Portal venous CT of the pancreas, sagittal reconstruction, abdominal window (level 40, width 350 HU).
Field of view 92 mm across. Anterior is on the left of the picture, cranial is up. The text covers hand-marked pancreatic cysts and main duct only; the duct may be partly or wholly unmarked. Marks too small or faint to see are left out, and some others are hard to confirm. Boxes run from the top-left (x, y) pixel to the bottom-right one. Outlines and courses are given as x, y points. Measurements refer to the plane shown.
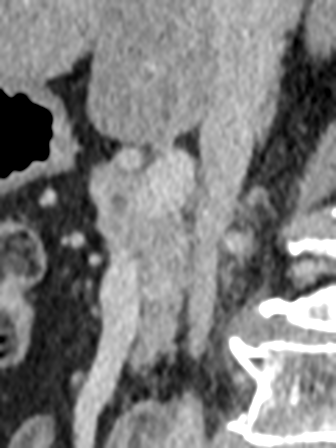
- Cysts: This plane shows a cystic lesion in the pancreas, about 6 x 4 mm.
- Position: Position of the cyst: (111, 193) to (125, 213).
- Impression: Pancreatic cystic lesion.